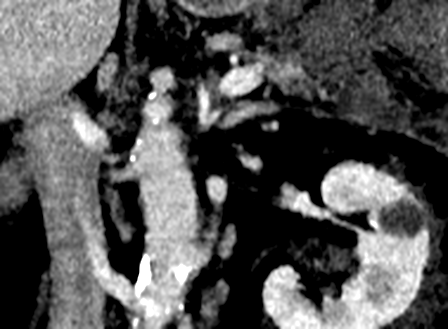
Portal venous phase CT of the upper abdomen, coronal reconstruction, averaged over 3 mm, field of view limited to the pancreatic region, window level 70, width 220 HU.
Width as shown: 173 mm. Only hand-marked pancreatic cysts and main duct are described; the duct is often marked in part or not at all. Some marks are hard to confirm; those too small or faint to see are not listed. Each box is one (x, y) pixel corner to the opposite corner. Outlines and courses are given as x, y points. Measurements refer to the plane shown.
Findings: This plane does not pass through a cyst. The main pancreatic duct meets this plane in two places, 2 to 6 mm in caliber. First duct segment: (293, 80). Second duct segment: (346, 114).
Summary: Main duct up to about 6 mm wide where seen.